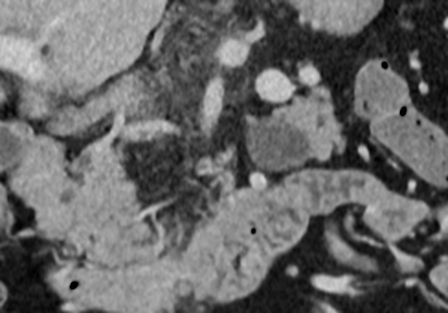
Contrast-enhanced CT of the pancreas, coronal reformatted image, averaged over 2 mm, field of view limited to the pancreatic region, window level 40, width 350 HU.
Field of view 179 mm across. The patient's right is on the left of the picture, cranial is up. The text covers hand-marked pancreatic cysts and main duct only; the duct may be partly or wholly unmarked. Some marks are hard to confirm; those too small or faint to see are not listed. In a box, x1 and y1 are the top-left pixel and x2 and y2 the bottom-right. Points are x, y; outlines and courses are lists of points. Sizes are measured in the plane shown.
This plane shows a cystic lesion in the pancreas, about 27 x 20 mm. It measures about 5 HU. The main pancreatic duct is cut across, about 4 mm in caliber. The edge of the cyst runs through 262,119 267,119 275,124 287,123 304,131 308,135 309,140 308,152 298,161 285,163 281,169 269,169 254,161 250,154 250,145 247,136 247,128 251,123. Main duct at (320, 121).